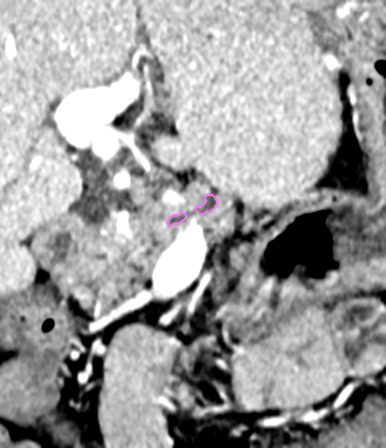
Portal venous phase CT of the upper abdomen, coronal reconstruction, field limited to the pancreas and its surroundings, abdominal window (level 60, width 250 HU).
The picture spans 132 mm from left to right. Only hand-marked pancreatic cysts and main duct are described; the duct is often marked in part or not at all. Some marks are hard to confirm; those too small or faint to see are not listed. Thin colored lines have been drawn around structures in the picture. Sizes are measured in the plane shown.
{"outlines": "The structure outlined in pink is the main pancreatic duct.", "main duct": "The main pancreatic duct meets this plane in two places, about 3 mm in diameter.", "impression": "Main pancreatic duct up to about 3 mm in this view."}